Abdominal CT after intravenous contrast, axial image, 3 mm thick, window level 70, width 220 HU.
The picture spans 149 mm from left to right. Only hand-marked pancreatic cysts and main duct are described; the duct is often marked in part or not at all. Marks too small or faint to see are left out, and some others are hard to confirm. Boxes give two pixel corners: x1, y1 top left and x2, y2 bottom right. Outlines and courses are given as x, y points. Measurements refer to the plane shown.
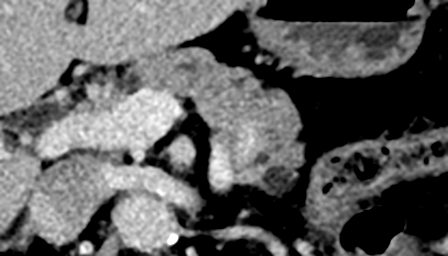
There are three pancreatic cystic lesions in view. They are listed from left to right on the picture. The first is about 6 mm. The second is about 4 mm. The third measures about 10 by 9 mm. The attenuation of the third is about 10 HU. Position of the first cyst: x1=119 y1=75 x2=137 y2=93. Second cyst: (188, 67). The edge of the third cyst runs through 274,166 282,167 290,177 290,185 288,189 280,195 271,194 263,180 266,170.